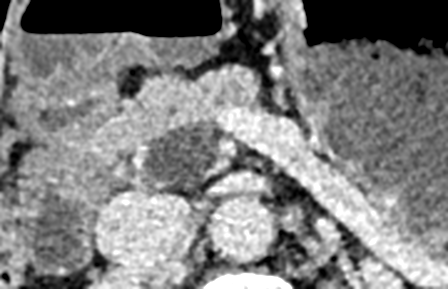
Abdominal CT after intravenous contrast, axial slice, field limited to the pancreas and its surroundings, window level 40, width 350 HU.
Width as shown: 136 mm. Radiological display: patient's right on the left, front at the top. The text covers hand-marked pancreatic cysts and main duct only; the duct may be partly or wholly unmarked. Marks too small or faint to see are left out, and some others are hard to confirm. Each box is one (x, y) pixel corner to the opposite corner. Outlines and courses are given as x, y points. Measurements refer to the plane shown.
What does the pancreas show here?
Pancreatic cystic lesion, about 25 x 17 mm in this plane. Its attenuation is about 5 HU; the surrounding tissue measures about 105 HU. Outline of the cyst: 198,121 208,122 216,129 217,151 213,165 195,181 185,184 173,181 160,183 151,178 144,167 144,161 151,142 179,126 190,125.